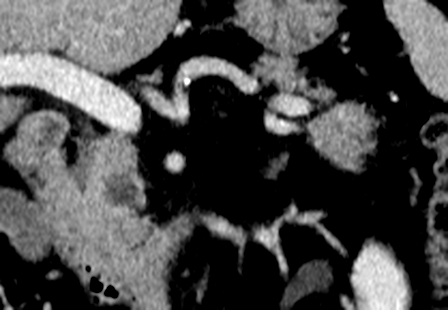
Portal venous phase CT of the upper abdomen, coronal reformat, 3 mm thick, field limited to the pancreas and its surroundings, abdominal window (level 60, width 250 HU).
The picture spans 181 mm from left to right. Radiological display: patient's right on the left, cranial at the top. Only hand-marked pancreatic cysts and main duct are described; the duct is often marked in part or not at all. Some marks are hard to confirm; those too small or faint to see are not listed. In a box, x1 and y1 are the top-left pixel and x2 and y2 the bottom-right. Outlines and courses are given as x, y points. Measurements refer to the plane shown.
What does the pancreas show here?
A cystic lesion is seen in the pancreas; it measures about 16 by 13 mm here. It measures about 20 HU, against about 80 HU in the tissue around it. Cyst at x1=104 y1=172 x2=138 y2=208.